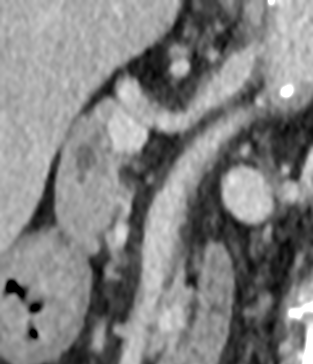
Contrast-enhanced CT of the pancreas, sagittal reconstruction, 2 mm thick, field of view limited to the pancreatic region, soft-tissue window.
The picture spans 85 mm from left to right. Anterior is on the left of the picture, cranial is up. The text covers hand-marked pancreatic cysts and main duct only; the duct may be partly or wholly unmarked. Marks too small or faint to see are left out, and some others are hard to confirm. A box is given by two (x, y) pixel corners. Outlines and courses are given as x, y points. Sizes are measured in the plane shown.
Pancreatic cyst, about 8 x 6 mm in this plane. It lies less than 1 mm from the main pancreatic duct on this image. The main pancreatic duct is cut across, about 2 mm in caliber. Cyst at (75, 144)-(97, 172). Main duct at (80, 177).